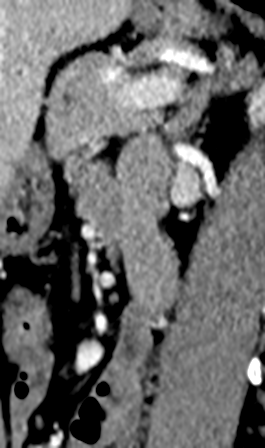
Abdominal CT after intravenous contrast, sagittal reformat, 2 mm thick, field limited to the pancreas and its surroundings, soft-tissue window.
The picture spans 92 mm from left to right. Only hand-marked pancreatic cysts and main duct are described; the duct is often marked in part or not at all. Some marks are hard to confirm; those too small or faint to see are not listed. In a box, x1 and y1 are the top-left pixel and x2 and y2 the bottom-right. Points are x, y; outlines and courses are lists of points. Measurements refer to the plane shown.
On this image: No pancreatic cyst is seen on this plane. The main duct crosses this plane, about 3 mm in diameter. Main duct: (67, 98).
Conclusion: Main pancreatic duct up to about 3 mm in this view.